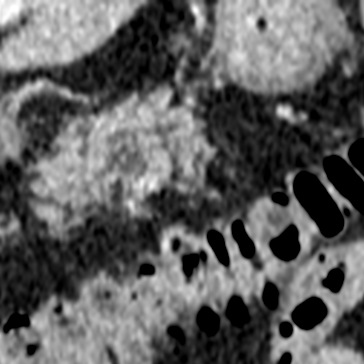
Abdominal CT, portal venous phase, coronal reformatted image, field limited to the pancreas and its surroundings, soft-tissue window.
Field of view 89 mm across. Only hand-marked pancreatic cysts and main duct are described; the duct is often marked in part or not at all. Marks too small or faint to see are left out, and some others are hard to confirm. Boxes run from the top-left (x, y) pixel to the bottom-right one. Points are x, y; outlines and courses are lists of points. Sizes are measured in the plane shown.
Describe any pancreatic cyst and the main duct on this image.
Pancreatic cystic lesion, about 12 x 9 mm in this plane. It measures about 15 HU, against about 105 HU in the tissue around it. It lies less than 1 mm from the main pancreatic duct on this image. The main pancreatic duct meets this plane in three places, about 2 mm wide. Cyst at (105, 135) to (147, 172). First duct segment: (111, 143). Position of the second duct segment: (127, 132). Third duct segment at (163, 132).